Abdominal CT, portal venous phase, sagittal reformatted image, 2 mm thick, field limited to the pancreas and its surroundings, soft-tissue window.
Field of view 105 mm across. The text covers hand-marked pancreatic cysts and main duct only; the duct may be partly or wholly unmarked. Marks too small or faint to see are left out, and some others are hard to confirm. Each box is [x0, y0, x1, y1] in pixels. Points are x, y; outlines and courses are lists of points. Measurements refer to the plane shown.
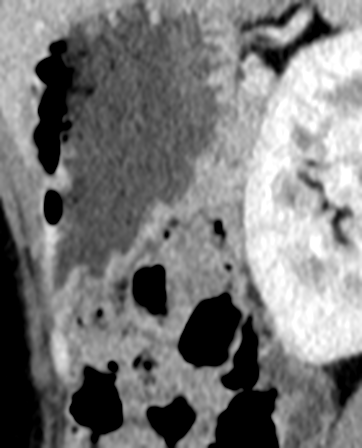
Findings: No pancreatic cyst is seen on this plane. The main duct crosses this plane, about 2 mm in caliber. Position of the main duct: (234, 163).
Impression: Main pancreatic duct up to about 2 mm in this view.